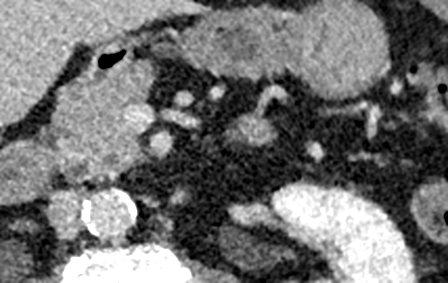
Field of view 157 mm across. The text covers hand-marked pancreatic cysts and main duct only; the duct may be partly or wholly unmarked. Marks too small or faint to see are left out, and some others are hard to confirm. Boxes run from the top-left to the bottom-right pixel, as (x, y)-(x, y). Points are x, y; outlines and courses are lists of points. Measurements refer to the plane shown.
Abdominal CT, portal venous phase, axial slice, field limited to the pancreas and its surroundings, abdominal window (level 40, width 350 HU).
{"main duct": "The main pancreatic duct is cut across, about 4 mm in caliber.", "position": "Main duct: (109, 160).", "impression": "Main duct up to about 4 mm wide where seen."}